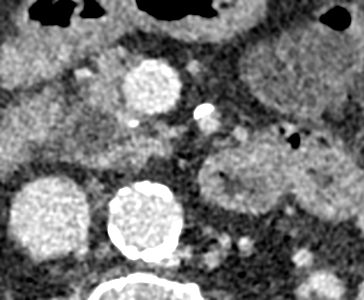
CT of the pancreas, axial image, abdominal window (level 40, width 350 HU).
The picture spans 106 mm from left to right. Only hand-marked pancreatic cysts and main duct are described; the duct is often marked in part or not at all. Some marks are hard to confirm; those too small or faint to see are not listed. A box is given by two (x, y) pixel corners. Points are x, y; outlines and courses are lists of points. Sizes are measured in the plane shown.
- Cysts: A cyst is seen in the pancreas; it measures about 22 by 14 mm here.
- Measurements: Its attenuation is about 10 HU; the surrounding tissue measures about 60 HU.
- Position: Cyst: (60, 104)-(132, 159).
- Impression: Cyst in the pancreas.